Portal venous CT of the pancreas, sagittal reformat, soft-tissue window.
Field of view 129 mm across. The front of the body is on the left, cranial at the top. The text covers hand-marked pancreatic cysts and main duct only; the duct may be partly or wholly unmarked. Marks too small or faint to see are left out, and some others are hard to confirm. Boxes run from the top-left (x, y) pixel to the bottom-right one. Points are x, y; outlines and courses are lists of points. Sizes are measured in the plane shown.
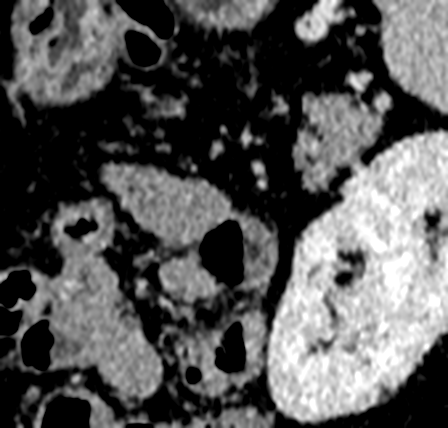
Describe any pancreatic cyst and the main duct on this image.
A cystic lesion is seen in the pancreas; it measures about 4 mm here. Cyst at (309, 158).